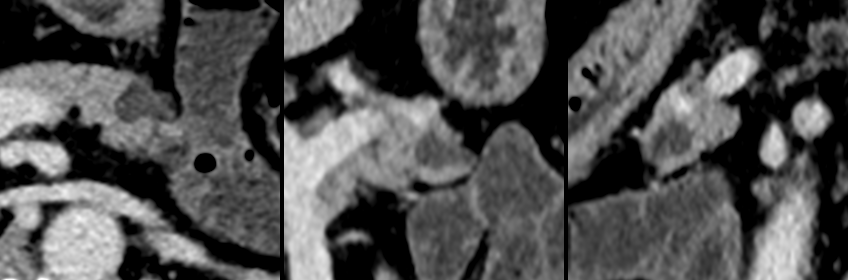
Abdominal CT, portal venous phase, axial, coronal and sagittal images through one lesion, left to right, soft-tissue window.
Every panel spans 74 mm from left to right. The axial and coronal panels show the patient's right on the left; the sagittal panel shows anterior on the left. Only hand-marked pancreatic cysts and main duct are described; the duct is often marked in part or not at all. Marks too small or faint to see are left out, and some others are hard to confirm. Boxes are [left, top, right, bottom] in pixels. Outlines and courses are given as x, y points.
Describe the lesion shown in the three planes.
The three planes cross in a pancreatic cyst. Here it spans about 10 mm from side to side, 11 mm from front to back and 11 mm from top to bottom. It measures about 10 HU. Outline of the cyst on the axial panel: 132,83 141,83 149,90 151,110 148,114 133,122 125,122 117,117 114,103 122,91. The edge of the cyst on the coronal panel runs through 430,131 442,143 451,148 453,152 448,161 439,167 421,164 415,157 415,148 418,142. The edge of the cyst on the sagittal panel runs through 670,120 681,124 690,133 690,146 687,150 679,153 664,155 651,160 653,137.